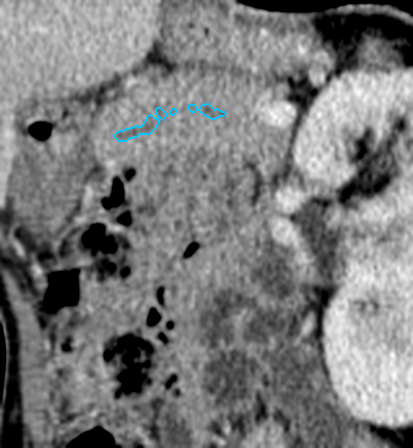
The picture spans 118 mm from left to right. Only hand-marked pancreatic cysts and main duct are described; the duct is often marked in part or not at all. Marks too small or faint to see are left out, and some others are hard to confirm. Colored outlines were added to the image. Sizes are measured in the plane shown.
Portal venous CT of the pancreas, sagittal reformatted image, averaged over 2 mm, field of view limited to the pancreatic region, soft-tissue window.
{"outlines": "The blue outline marks the main pancreatic duct.", "main duct": "The main duct is cut in three separate segments on this plane, about 3 mm in caliber.", "impression": "Main duct up to about 3 mm wide where seen."}